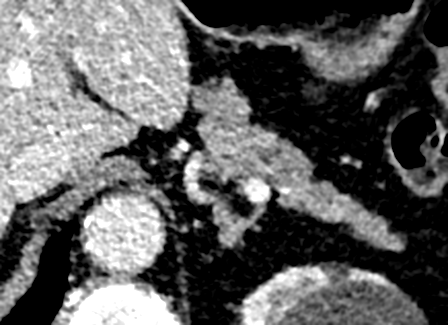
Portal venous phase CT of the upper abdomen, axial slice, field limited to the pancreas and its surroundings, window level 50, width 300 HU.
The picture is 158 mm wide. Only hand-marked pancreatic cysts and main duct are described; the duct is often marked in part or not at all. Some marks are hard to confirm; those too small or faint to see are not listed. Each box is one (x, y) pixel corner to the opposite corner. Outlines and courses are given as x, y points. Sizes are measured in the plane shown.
This slice does not pass through a cyst. The main pancreatic duct meets this plane in two places, about 3 mm wide. Position of the first duct segment: (228, 129). The second duct segment runs through 254,149 266,161.